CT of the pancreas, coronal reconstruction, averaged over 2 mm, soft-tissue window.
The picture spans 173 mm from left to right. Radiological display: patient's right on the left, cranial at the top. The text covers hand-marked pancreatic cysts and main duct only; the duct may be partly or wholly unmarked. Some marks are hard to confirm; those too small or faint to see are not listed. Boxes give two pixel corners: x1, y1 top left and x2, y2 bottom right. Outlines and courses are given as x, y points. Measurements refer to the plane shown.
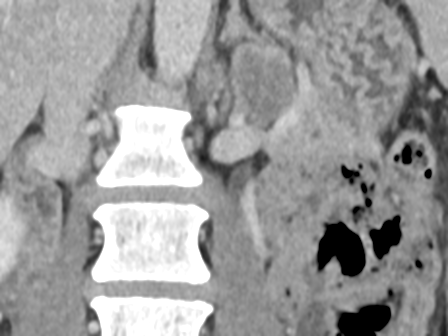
FINDINGS: No pancreatic cyst is seen on this plane. The main pancreatic duct can be followed for about 25 mm in one stretch, and one shorter segment is also cut; it is 3 to 14 mm in diameter. Position of the first duct segment: (265, 84). Second duct segment: (316, 133).
Summary: Main duct up to about 14 mm wide where seen.